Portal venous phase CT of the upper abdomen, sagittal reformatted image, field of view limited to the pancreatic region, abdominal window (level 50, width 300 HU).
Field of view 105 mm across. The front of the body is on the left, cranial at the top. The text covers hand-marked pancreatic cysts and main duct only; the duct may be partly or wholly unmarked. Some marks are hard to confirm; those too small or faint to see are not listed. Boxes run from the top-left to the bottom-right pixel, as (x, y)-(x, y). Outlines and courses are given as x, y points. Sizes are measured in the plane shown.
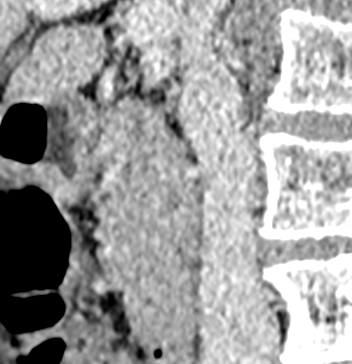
Findings: There is a pancreatic cyst, measuring about 4 mm on this plane. Position of the cyst: (128, 166).
IMPRESSION: 4 mm cyst in the pancreas.